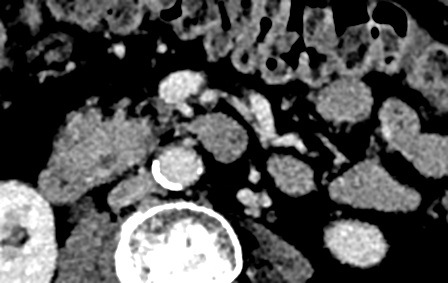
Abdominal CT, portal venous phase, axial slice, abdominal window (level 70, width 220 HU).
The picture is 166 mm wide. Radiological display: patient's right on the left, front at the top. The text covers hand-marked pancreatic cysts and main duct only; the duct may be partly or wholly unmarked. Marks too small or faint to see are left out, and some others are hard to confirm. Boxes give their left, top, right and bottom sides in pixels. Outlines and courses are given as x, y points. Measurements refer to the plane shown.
Findings: This slice does not pass through a cyst. The main pancreatic duct is cut across, 2 to 4 mm in diameter. Main duct: (104, 160).
Impression: Main pancreatic duct up to about 4 mm in this view.